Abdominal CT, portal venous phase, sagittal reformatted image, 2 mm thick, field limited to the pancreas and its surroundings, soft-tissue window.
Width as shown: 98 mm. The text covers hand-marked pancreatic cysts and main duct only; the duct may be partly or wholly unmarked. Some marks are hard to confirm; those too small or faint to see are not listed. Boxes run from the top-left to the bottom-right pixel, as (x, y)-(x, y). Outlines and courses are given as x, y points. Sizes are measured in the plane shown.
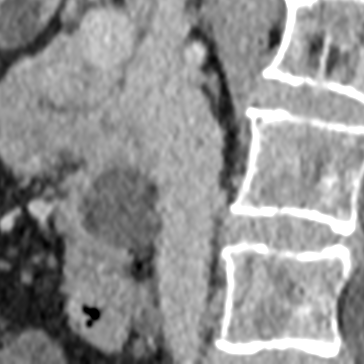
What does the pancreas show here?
This plane shows a cyst in the pancreas, about 2.4 x 2.0 cm. It measures about 10 HU, against about 70 HU in the tissue around it. It lies about 9 mm from the main duct. The main duct is cut in two separate segments on this plane, about 3 mm wide. Cyst at (78, 163)-(160, 248). The first duct segment runs through (42, 102) (83, 108). Second duct segment at (105, 123).